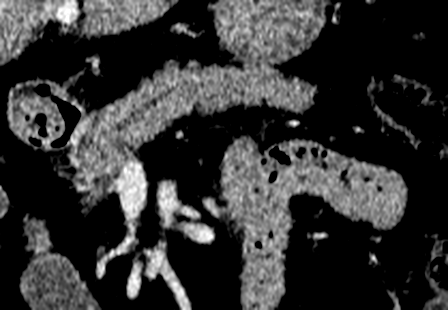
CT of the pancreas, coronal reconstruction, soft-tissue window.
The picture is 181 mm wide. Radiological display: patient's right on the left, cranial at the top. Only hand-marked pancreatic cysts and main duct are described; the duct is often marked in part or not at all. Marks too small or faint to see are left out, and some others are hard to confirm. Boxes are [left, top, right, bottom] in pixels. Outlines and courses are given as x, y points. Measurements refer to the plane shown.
Findings: This plane does not pass through a cyst. A 30 mm stretch of the main pancreatic duct lies in the plane, about 3 mm wide. Course of the main duct: 119,127 135,114 153,102 170,90.
Summary: Main pancreatic duct up to about 3 mm in this view.